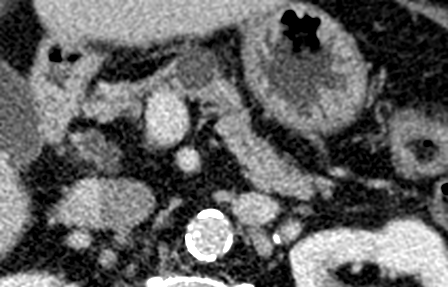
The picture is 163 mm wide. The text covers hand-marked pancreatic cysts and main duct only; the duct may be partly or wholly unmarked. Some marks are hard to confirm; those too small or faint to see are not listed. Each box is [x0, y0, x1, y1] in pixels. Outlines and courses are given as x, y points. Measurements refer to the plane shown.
Abdominal CT after intravenous contrast, transverse slice, 3 mm thick, abdominal window (level 50, width 300 HU).
{"cysts": "Two pancreatic cysts are seen on this slice. They are listed from left to right on the picture. The first is about 16 x 15 mm. The second measures about 4 mm.", "measurements": "The attenuation of the first is about 15 HU.", "position": "The edge of the first cyst runs through 194,49 201,50 212,57 216,69 216,75 214,79 203,88 186,89 174,75 173,70 180,57 186,52. Second cyst at (288, 168).", "impression": "Two cystic lesions of the pancreas on this image."}